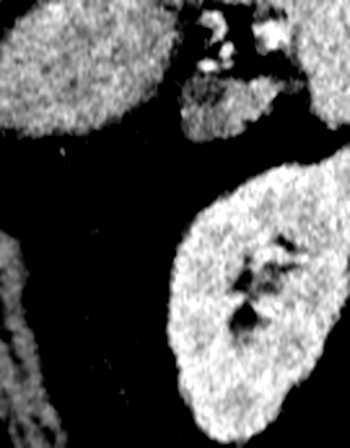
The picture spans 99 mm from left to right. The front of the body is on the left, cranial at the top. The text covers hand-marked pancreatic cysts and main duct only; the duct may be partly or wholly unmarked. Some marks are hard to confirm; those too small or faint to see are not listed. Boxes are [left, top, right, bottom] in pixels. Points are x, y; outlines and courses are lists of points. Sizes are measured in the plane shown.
Abdominal CT, portal venous phase, sagittal reconstruction, averaged over 2 mm, field limited to the pancreas and its surroundings, window level 70, width 220 HU.
This plane shows a cyst in the pancreas, about 14 x 13 mm. It measures about 10 HU. Cyst: [180, 74, 225, 121].